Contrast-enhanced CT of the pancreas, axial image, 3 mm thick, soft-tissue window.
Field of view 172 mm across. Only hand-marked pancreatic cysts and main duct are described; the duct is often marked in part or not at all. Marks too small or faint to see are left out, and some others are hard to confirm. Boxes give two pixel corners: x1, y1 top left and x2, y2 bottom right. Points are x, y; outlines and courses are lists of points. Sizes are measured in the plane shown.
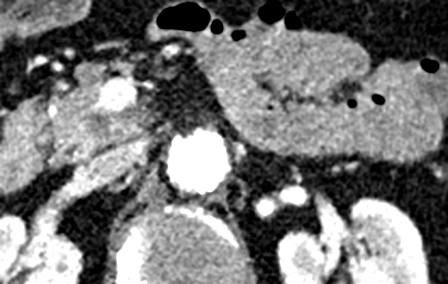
On this image: This slice shows two cysts in the pancreas. They are listed from left to right on the picture. The first measures about 10 x 8 mm. The second is about 11 x 5 mm. The attenuation of the first is about 50 HU. The edge of the first cyst runs through 93,114 98,114 105,117 107,121 105,127 106,134 96,135 88,130 87,119 90,115. The edge of the second cyst runs through 141,104 145,105 145,110 141,113 136,114 132,118 119,117 120,112 125,108 135,107.
Conclusion: Two pancreatic cysts in this view.